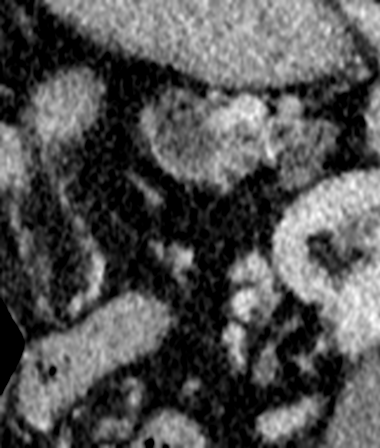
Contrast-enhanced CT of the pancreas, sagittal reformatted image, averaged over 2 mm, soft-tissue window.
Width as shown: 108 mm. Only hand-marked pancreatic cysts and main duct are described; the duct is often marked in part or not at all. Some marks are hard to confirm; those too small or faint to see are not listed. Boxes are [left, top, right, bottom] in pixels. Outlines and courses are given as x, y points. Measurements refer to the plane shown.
Description: This plane shows two cystic lesions in the pancreas. From left to right on the picture: The first measures about 26 by 22 mm. The second measures about 12 by 7 mm. The first measures about 5 HU. The attenuation of the second is about 5 HU. Position of the first cyst: [142, 89, 232, 164]. Position of the second cyst: [277, 143, 319, 168].
Impression: Two pancreatic cysts in this view.